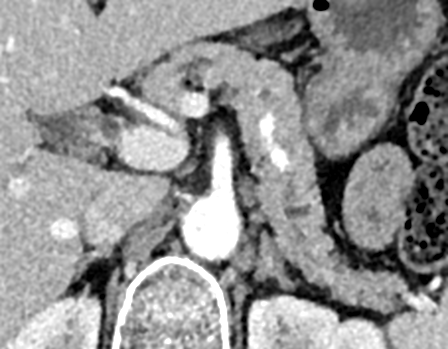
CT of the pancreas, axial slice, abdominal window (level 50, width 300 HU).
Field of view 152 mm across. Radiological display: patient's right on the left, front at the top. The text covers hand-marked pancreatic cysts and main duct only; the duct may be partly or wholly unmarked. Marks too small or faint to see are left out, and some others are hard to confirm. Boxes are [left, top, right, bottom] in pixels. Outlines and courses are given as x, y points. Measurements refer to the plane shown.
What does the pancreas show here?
Pancreatic cyst, about 7 x 4 mm in this plane. The main pancreatic duct meets this plane in five places, about 3 mm in diameter. Cyst: [287, 206, 307, 216]. The first duct segment runs through 180,69 210,61. Second duct segment at (264, 95). Position of the third duct segment: (290, 190). Fourth duct segment at (300, 234). Fifth duct segment: (306, 254).